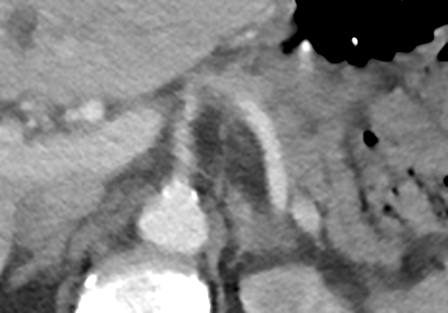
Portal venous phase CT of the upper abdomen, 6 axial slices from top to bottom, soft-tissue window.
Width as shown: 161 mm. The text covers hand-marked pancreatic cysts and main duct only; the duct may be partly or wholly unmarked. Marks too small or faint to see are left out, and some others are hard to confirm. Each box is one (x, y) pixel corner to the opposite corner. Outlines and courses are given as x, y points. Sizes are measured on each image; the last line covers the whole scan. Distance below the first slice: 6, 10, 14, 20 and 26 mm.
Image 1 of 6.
The main duct can be followed for about 12 mm on this slice, about 3 mm in caliber. Course of the main duct: 323,161 329,183.
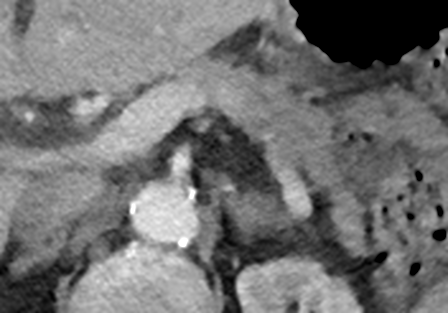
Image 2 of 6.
No pancreatic cyst is seen on this slice. The main duct crosses this plane, about 2 mm in caliber. Position of the main duct: (262, 97).
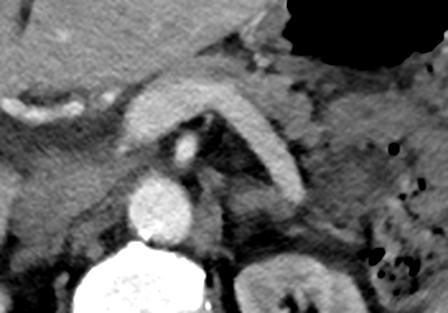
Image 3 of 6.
The main duct can be followed for about 10 mm on this slice, about 2 mm wide. Course of the main duct: 213,69 233,75.
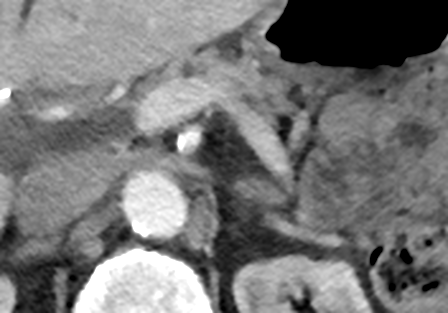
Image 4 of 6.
There is a pancreatic cystic lesion, measuring about 6 by 5 mm on this slice. Cyst at (181, 62) to (193, 77).
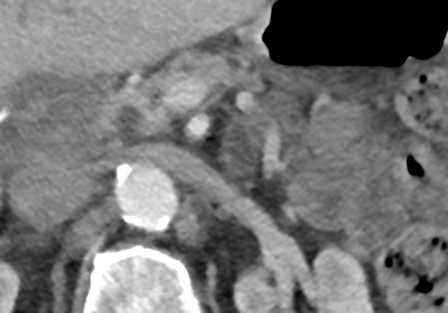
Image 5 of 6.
The main duct crosses this plane, about 3 mm in caliber. Main duct: (186, 69).
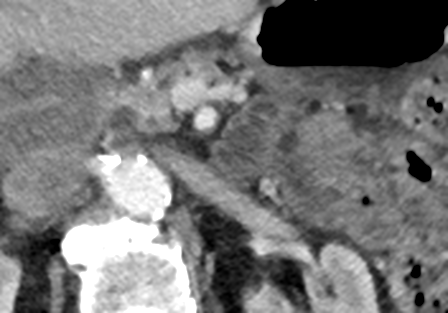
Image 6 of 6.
No pancreatic cyst is seen on this slice. The main duct crosses this plane, about 4 mm in caliber. Position of the main duct: (163, 84).
Conclusion: Largest pancreatic cystic lesion up to 9 mm. The main duct measures up to about 4 mm.